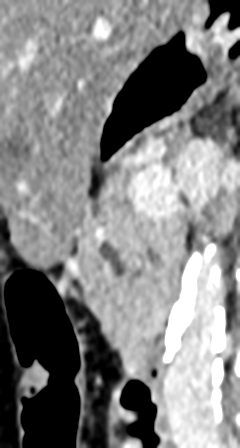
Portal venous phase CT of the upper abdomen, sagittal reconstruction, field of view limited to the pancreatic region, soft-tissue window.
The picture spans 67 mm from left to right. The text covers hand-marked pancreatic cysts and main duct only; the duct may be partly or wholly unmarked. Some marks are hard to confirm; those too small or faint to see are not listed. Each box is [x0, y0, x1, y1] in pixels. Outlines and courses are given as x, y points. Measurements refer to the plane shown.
- Cysts: This plane shows a cystic lesion in the pancreas, about 8 by 4 mm.
- Measurements: The distance from it to the main pancreatic duct is about 8 mm.
- Main duct: The main duct crosses this plane, about 3 mm in diameter.
- Position: Cyst: [99, 242, 119, 266]. Main duct: (152, 255).
- Impression: Pancreatic cystic lesion, up to 8 mm. Main duct up to about 3 mm wide where seen.